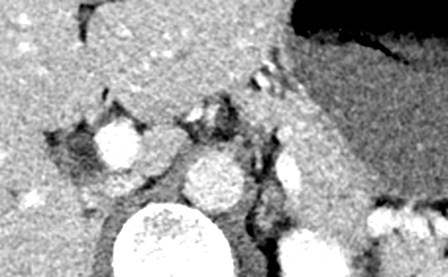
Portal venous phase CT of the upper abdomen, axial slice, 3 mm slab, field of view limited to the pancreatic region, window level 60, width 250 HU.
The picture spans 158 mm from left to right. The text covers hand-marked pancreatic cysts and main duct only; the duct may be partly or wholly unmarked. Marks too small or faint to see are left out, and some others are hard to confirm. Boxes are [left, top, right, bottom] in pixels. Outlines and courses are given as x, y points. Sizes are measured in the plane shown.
No pancreatic cyst is seen on this slice. The main duct crosses this plane, about 2 mm wide. Main duct: (343, 196).